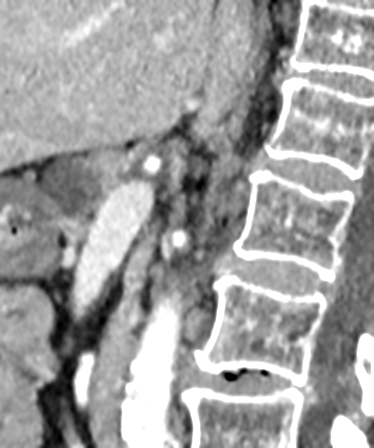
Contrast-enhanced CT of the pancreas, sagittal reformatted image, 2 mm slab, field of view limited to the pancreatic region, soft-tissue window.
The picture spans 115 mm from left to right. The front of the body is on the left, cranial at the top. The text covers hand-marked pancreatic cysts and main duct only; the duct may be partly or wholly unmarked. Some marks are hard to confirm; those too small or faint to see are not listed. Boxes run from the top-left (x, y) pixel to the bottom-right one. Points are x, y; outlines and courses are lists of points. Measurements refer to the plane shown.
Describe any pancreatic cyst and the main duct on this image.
A cyst is seen in the pancreas; it measures about 1.9 x 1.6 cm here. It measures about 20 HU. The edge of the cyst runs through 60,156 70,157 74,163 81,164 91,171 97,186 91,187 87,190 86,204 83,210 69,216 64,214 53,201 51,197 53,188 50,185 45,184 43,181 45,171 50,168.